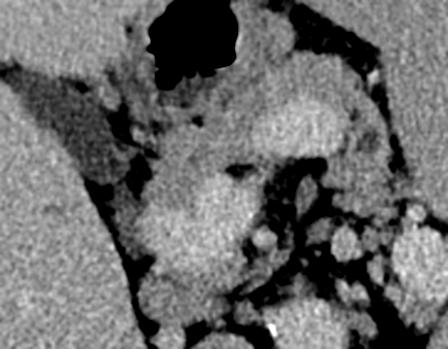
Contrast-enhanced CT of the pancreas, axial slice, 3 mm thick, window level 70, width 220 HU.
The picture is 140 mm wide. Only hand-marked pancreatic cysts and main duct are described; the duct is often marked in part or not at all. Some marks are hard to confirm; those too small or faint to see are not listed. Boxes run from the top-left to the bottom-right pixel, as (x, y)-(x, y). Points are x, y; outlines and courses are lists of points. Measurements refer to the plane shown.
A cystic lesion is seen in the pancreas; it measures about 8 by 7 mm here. The main pancreatic duct is cut across, about 2 mm in caliber. Outline of the cyst: (367, 129) (376, 132) (378, 142) (377, 148) (367, 153) (356, 149) (357, 142). Position of the main duct: (192, 160).